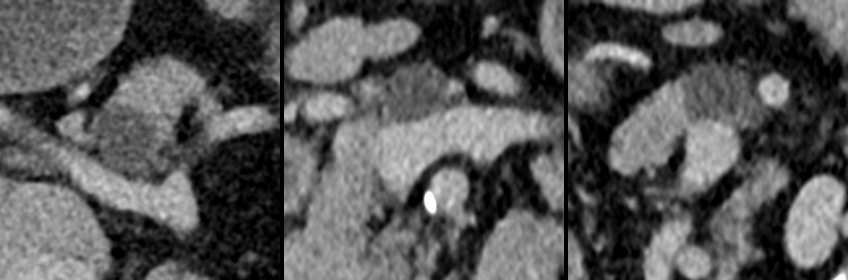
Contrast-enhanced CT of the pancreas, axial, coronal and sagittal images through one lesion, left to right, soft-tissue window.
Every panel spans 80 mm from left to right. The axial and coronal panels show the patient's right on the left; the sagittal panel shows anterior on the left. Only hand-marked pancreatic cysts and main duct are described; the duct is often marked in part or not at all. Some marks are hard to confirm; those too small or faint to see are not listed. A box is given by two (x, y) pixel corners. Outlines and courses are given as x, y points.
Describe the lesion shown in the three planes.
Pancreatic cystic lesion, seen in three planes. Here it spans about 19 mm from side to side, 23 mm from front to back and 21 mm from top to bottom. Its volume is about 4.1 mL. Its attenuation is about 5 HU. Cyst on the axial panel at (93, 104)-(156, 169). Position of the cyst on the coronal panel: (383, 62)-(447, 121). Cyst on the sagittal panel: (684, 59)-(764, 132).